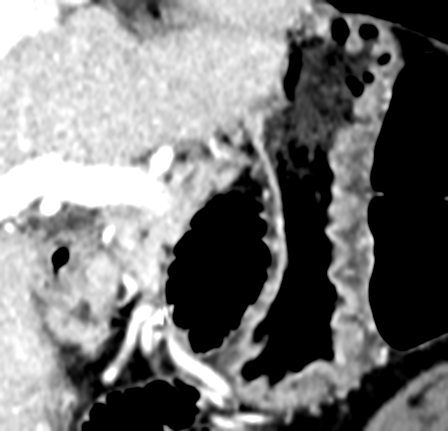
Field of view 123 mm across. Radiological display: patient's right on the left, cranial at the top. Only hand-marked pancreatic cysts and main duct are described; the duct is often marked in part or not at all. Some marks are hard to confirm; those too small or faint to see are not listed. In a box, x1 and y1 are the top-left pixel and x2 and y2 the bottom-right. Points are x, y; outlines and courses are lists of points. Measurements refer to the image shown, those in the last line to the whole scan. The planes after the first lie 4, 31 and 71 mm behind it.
Abdominal CT after intravenous contrast, 4 coronal reformats from front to back, soft-tissue window.
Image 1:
There is a pancreatic cystic lesion, measuring about 7 x 6 mm on this plane. The main pancreatic duct meets this plane in two places, about 2 mm wide. Position of the cyst: x1=67 y1=301 x2=89 y2=323. First duct segment at (144, 233). Position of the second duct segment: (189, 178).
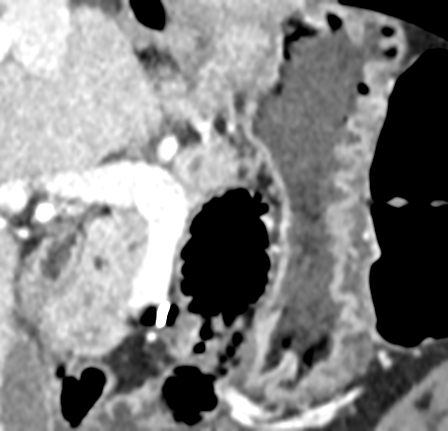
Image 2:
A cystic lesion is seen in the pancreas; it measures about 5 mm here. The main duct is cut in two separate segments on this plane, about 2 mm in diameter. Position of the cyst: (98, 264). First duct segment: (132, 248). Second duct segment at (195, 164).
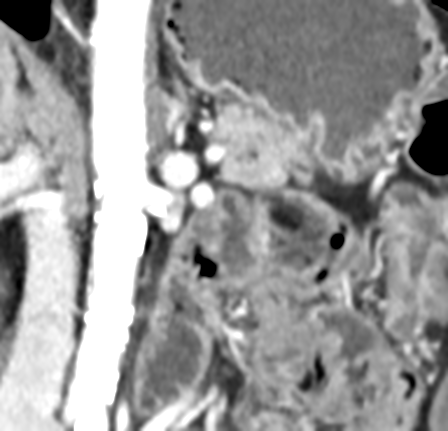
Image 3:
There is a pancreatic cystic lesion, measuring about 6 by 4 mm on this plane. The main pancreatic duct is cut across, about 2 mm in diameter. Cyst: x1=240 y1=146 x2=258 y2=162. Main duct at (260, 138).
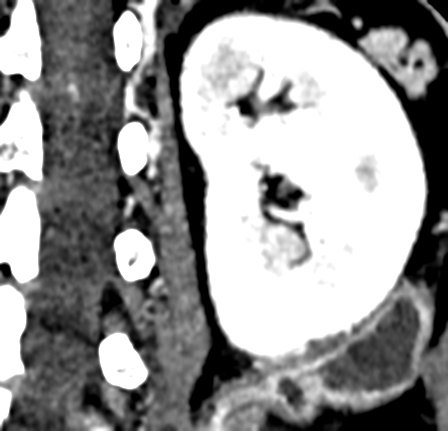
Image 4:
There is a pancreatic cystic lesion, measuring about 4 mm on this plane. Cyst at (418, 64).
Conclusion: Four cystic lesions of the pancreas, the largest 10 mm. The main duct measures up to about 3 mm.